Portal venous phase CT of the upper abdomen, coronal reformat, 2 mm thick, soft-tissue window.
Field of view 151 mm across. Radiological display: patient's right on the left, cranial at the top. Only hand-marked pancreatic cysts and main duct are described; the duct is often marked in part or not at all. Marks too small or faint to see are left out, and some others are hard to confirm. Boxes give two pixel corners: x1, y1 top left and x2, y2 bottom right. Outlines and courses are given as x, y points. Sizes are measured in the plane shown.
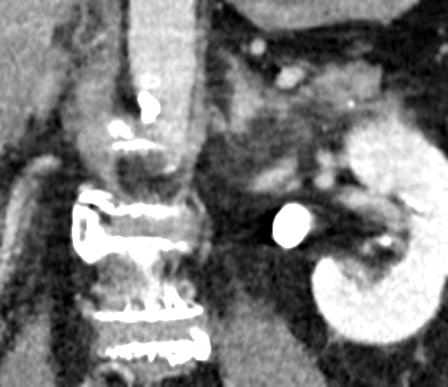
{"cysts": "This plane does not pass through a cyst.", "main duct": "The main pancreatic duct is cut across, about 3 mm in caliber.", "position": "Main duct at (345, 86).", "impression": "Main duct up to about 3 mm wide where seen."}